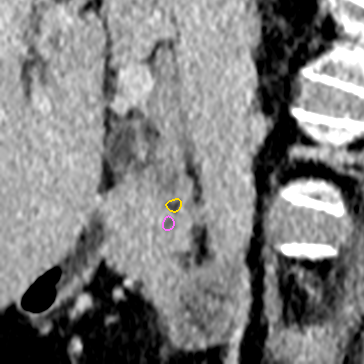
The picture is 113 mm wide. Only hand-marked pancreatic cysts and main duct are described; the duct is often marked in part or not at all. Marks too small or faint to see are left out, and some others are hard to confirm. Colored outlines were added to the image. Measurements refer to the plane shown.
CT of the pancreas, sagittal reformatted image, 2 mm thick, field limited to the pancreas and its surroundings, window level 50, width 250 HU.
The yellow outline marks a pancreatic cyst. The pink outline marks the main pancreatic duct. This plane shows a cyst in the pancreas, about 4 mm. The main duct crosses this plane, about 3 mm in diameter.